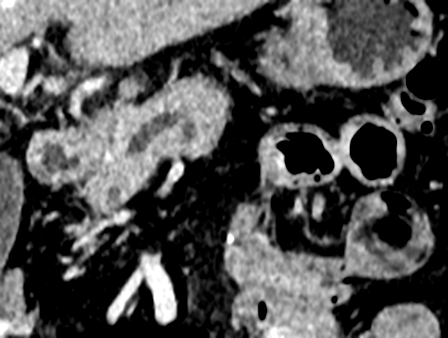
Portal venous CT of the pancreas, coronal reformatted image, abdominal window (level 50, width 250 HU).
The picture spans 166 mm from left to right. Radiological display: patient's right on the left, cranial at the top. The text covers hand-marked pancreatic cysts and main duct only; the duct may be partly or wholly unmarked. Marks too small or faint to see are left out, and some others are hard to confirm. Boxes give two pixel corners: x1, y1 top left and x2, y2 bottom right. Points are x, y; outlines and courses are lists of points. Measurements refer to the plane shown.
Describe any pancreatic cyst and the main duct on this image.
There is a pancreatic cystic lesion, measuring about 7 by 4 mm on this plane. A 15 mm stretch of the main pancreatic duct lies in the plane, about 5 mm in caliber. Cyst: x1=182 y1=121 x2=193 y2=140. Course of the main duct: 152,133 177,115.